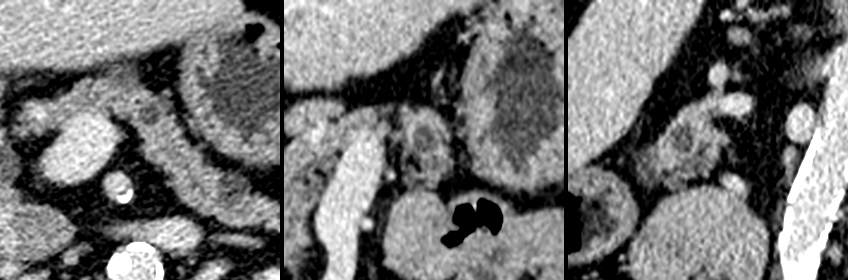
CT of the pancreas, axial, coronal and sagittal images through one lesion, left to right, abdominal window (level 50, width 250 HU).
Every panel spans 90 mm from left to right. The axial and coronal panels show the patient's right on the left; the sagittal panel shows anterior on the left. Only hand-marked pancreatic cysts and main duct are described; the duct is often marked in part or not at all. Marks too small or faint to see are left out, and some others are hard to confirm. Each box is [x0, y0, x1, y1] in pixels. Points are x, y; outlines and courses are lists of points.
Pancreatic cystic lesion, seen in three planes. Here it spans about 9 mm from side to side, 7 mm from front to back and 15 mm from top to bottom. The panels also cut one other cystic lesion. The attenuation of the central lesion is about 20 HU. Position of the cyst on the axial panel: [139, 103, 159, 125]. Outline of the cyst on the coronal panel: 421,122 427,123 431,128 435,140 432,153 441,162 440,166 437,168 432,168 428,165 430,156 420,150 415,144 414,132 417,125. Position of the cyst on the sagittal panel: [671, 121, 693, 152].